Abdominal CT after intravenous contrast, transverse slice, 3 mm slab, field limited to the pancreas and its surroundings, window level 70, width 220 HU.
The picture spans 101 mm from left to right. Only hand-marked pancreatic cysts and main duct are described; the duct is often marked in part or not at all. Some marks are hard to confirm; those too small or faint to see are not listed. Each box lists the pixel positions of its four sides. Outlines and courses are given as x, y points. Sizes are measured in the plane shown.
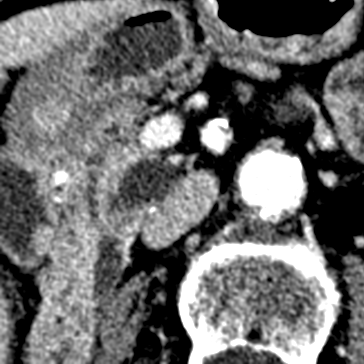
There is a pancreatic cyst, measuring about 2.3 x 1.3 cm on this slice. It measures about 10 HU, against about 90 HU in the tissue around it. The distance from it to the main pancreatic duct is about 3 mm. The main pancreatic duct meets this plane in two places, about 4 mm in diameter. Cyst at left=109, top=159, right=183, bottom=209. Course of the first duct segment: (95, 224) (91, 183) (99, 154). Second duct segment at (111, 131).